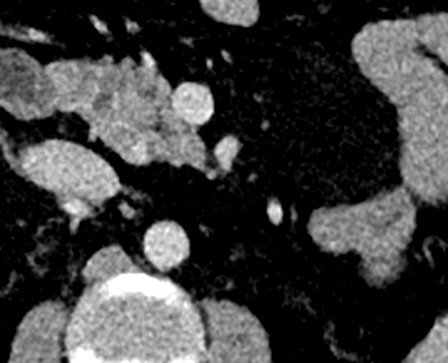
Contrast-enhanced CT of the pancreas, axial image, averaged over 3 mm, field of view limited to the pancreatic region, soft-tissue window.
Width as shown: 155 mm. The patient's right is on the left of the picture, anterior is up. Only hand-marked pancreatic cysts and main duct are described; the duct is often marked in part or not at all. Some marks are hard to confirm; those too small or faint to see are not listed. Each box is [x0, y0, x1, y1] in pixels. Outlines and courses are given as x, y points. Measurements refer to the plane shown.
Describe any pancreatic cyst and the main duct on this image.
This slice shows a cyst in the pancreas, about 8 by 6 mm. Position of the cyst: [93, 92, 111, 111].